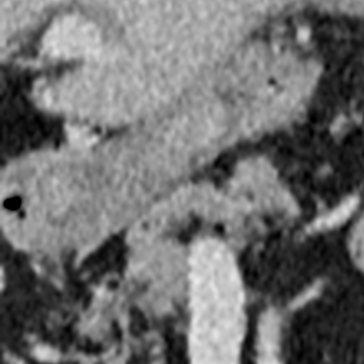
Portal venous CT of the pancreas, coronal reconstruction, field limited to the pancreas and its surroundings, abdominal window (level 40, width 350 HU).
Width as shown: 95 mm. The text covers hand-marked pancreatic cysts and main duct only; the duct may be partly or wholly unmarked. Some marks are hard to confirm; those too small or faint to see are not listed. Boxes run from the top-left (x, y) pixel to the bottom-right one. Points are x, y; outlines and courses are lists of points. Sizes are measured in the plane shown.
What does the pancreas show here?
A cyst is seen in the pancreas; it measures about 3 mm here. Cyst at (145, 224).